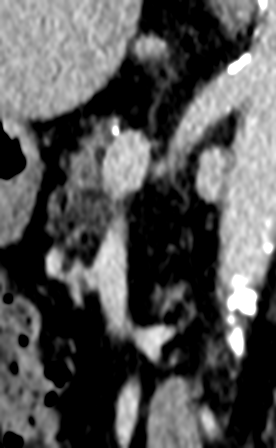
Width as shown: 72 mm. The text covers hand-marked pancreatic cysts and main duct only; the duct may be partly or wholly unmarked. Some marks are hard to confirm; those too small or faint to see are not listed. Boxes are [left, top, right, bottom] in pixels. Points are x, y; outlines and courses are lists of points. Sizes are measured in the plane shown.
CT of the pancreas, sagittal reformat, 2 mm thick, field limited to the pancreas and its surroundings, window level 60, width 250 HU.
{"cysts": "This plane shows a cystic lesion in the pancreas, about 12 x 11 mm.", "position": "Position of the cyst: [70, 185, 115, 229].", "impression": "Pancreatic cystic lesion."}